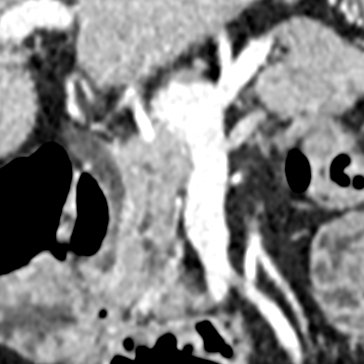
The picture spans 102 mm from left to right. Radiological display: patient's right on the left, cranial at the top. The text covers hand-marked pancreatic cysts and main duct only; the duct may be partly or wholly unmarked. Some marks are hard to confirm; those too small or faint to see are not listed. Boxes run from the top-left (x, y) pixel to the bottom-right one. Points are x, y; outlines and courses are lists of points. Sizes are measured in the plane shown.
Abdominal CT after intravenous contrast, coronal reformat, field limited to the pancreas and its surroundings, window level 40, width 350 HU.
There is a pancreatic cyst, measuring about 9 by 4 mm on this plane. The main duct is cut in two separate segments on this plane, about 3 mm in diameter. The edge of the cyst runs through 146,239 150,240 158,250 155,265 151,270 146,266 146,251 143,246 143,241. Position of the first duct segment: (146, 166). Second duct segment: (313, 49).